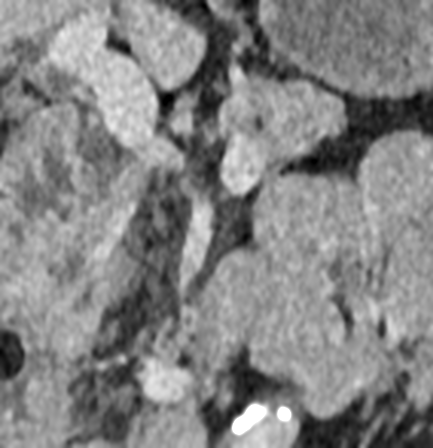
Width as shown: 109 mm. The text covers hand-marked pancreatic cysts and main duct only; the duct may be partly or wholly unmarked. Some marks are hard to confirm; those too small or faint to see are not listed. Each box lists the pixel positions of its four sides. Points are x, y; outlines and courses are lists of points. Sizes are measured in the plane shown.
Abdominal CT, portal venous phase, coronal reformat, field limited to the pancreas and its surroundings, window level 40, width 350 HU.
The main pancreatic duct is cut across, about 3 mm wide. Main duct at (85, 298).